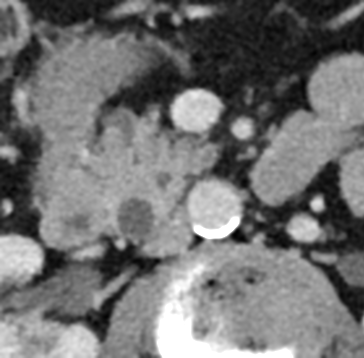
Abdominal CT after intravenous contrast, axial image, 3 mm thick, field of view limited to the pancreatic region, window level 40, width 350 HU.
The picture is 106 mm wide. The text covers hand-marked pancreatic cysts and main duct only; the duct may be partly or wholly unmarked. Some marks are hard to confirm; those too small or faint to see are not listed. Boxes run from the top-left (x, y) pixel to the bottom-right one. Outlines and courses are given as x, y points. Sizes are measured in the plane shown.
{"cysts": "Pancreatic cystic lesion, about 11 x 7 mm in this plane.", "main duct": "The main duct crosses this plane, about 4 mm in diameter.", "position": "Outline of the cyst: 120,110 128,114 133,125 134,135 129,144 125,142 120,131 116,127 109,126 104,122 105,118. Position of the main duct: (164, 178).", "impression": "Cystic lesion in the pancreas. Main duct up to about 4 mm wide where seen."}